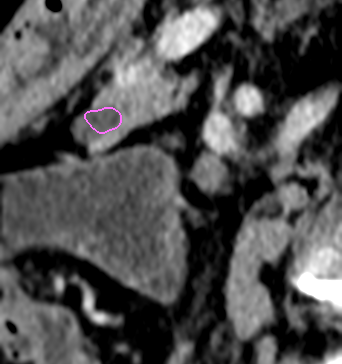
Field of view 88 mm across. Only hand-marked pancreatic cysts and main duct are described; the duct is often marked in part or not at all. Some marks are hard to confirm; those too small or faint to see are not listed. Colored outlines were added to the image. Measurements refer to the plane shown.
CT of the pancreas, sagittal reformatted image, 2 mm thick, soft-tissue window.
{"outlines": "The structure outlined in pink is a cystic lesion of the pancreas.", "cysts": "There is a pancreatic cyst, measuring about 9 x 6 mm on this plane.", "impression": "Cyst in the pancreas."}